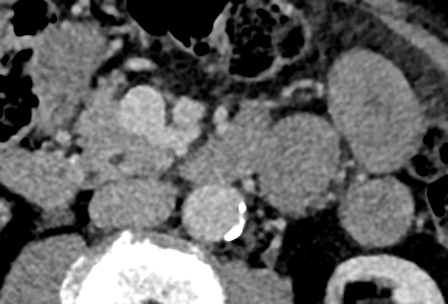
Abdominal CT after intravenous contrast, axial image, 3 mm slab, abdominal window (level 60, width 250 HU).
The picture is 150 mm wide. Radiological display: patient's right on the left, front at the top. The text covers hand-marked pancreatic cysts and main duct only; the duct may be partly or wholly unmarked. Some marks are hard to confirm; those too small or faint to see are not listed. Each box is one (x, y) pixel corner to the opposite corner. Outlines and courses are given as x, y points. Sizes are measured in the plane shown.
Description: No pancreatic cyst is seen on this slice. The main pancreatic duct is cut across, about 4 mm wide. Position of the main duct: (116, 159).
Conclusion: Main pancreatic duct up to about 4 mm in this view.